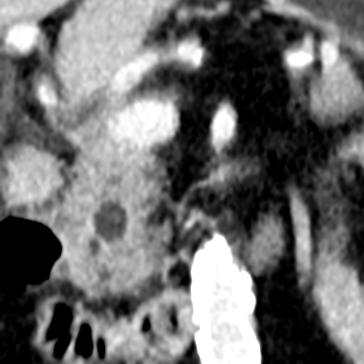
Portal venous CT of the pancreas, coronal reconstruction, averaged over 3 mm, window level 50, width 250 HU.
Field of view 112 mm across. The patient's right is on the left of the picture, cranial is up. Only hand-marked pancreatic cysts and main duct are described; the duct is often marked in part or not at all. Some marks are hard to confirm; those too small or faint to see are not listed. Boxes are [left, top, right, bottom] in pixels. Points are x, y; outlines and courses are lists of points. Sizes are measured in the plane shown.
Pancreatic cyst, about 17 by 10 mm in this plane. Its attenuation is about 5 HU. It lies about 4 mm from the main duct. The main pancreatic duct is cut across, about 3 mm in diameter. The edge of the cyst runs through 107,200 119,203 124,210 124,229 120,235 111,240 99,237 97,240 98,248 96,251 93,251 90,244 95,236 94,217 100,204. Position of the main duct: (112, 182).